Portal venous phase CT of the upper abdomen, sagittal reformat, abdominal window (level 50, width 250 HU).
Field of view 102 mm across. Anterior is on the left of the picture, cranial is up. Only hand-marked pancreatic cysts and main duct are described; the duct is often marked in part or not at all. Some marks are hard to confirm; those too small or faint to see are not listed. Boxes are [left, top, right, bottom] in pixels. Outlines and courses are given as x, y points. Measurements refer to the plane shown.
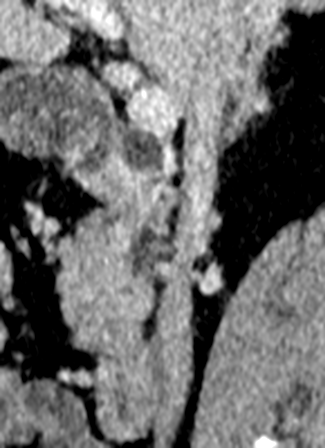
There is a pancreatic cystic lesion, measuring about 7 by 6 mm on this plane. Position of the cyst: [99, 211, 117, 231].